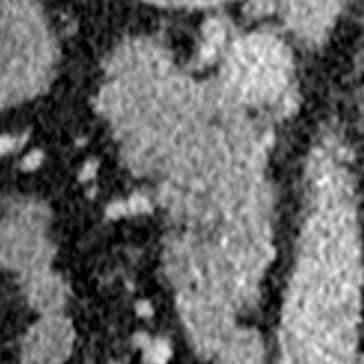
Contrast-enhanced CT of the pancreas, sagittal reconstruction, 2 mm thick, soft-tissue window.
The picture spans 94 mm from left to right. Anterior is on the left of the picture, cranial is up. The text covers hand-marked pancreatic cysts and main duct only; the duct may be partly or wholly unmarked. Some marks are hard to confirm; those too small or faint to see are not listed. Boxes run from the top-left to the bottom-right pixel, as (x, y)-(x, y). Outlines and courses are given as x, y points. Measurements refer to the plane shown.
{"cysts": "This plane shows two cystic lesions in the pancreas. They are listed from left to right on the picture. The first measures about 16 by 8 mm. The second is about 6 by 4 mm.", "measurements": "The attenuation of the first is about 10 HU.", "position": "First cyst: (165, 215)-(225, 246). Second cyst: (206, 109)-(222, 128).", "impression": "Two cystic lesions of the pancreas on this image."}